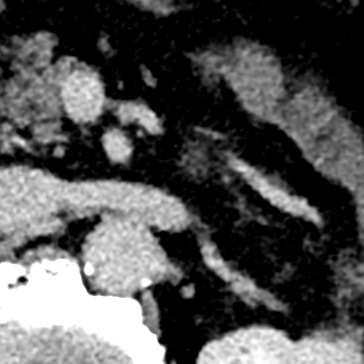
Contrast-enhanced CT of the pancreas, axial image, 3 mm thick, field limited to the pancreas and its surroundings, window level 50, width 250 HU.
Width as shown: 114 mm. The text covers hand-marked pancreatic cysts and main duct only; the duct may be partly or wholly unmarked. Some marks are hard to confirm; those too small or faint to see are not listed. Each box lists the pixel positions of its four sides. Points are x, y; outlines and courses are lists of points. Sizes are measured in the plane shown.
Description: A cystic lesion is seen in the pancreas; it measures about 12 by 8 mm here. Cyst: left=182, top=142, right=206, bottom=176.
IMPRESSION: Cystic lesion in the pancreas.